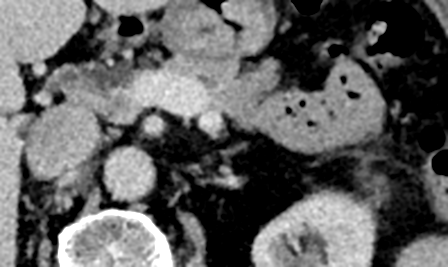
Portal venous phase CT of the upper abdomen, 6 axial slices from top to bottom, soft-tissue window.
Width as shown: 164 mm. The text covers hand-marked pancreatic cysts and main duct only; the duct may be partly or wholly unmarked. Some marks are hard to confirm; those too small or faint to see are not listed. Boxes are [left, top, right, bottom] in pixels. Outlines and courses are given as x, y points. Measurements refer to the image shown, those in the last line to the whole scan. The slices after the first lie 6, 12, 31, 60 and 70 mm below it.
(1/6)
Pancreatic cystic lesion, about 19 x 8 mm in this plane. Its attenuation is about 15 HU. Outline of the cyst: 138,60 148,60 152,63 153,67 124,85 113,85 108,83 104,79 102,74 103,69 111,68 118,64 132,64.
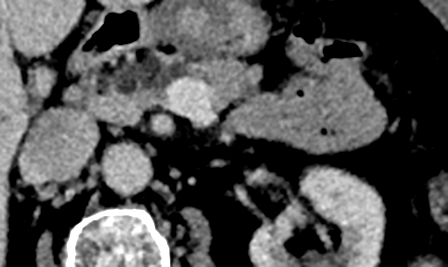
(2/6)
A cystic lesion is seen in the pancreas; it measures about 2.6 x 1.4 cm here. The edge of the cyst runs through 149,54 154,55 166,65 180,64 185,71 178,76 170,79 161,90 155,88 142,88 128,94 121,93 116,87 116,77 120,69 127,64 133,64 140,61.
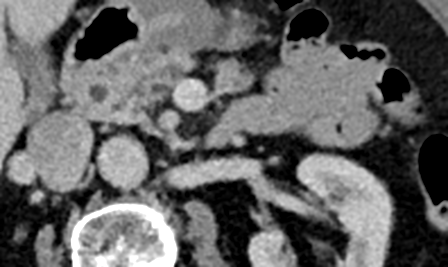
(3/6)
A 25 mm stretch of the main pancreatic duct lies in the plane, about 3 mm wide. The main duct runs through 116,106 139,84 160,73.
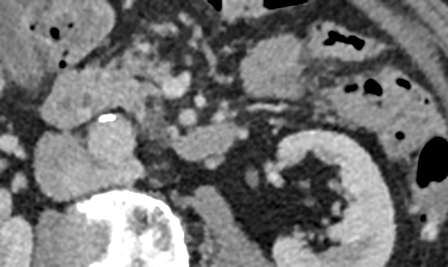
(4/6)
A cystic lesion is seen in the pancreas; it measures about 4 mm here. Cyst at (66, 103).
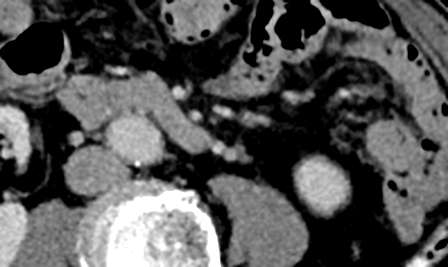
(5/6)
A cystic lesion is seen in the pancreas; it measures about 4 mm here. Cyst: (80, 96).
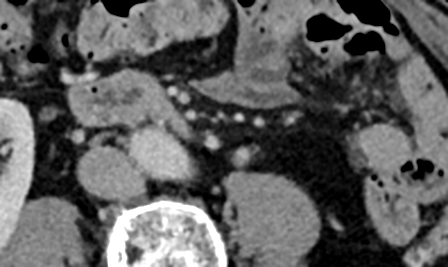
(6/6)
A cystic lesion is seen in the pancreas; it measures about 8 by 4 mm here. Outline of the cyst: 133,88 140,89 141,94 131,102 123,103 122,99 124,93.
Conclusion: The largest cystic lesion measures up to 33 mm.